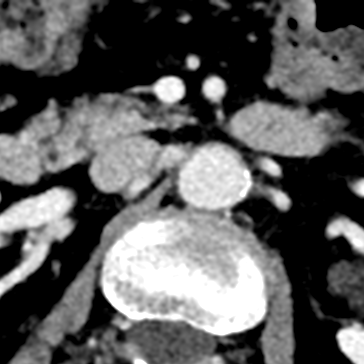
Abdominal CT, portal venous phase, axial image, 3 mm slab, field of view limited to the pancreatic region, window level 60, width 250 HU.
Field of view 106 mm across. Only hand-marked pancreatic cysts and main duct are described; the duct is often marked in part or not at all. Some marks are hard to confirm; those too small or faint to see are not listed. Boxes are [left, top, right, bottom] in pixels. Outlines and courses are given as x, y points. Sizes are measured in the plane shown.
Description: There is a pancreatic cyst, measuring about 4 mm on this slice. Position of the cyst: (148, 114).
Impression: Cyst in the pancreas.